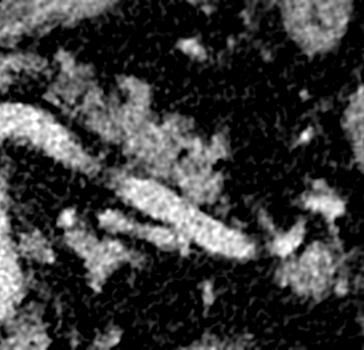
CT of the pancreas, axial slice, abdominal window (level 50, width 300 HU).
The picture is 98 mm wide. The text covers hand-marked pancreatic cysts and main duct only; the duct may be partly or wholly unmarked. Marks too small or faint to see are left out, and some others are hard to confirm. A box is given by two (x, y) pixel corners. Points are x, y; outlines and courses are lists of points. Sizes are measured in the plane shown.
Description: A cyst is seen in the pancreas; it measures about 4 mm here. Cyst at (182, 152).
Conclusion: Pancreatic cyst.